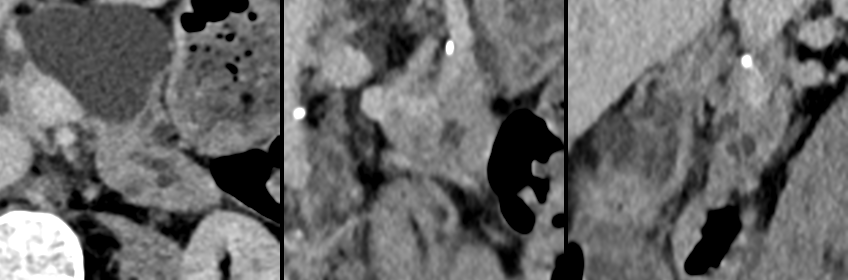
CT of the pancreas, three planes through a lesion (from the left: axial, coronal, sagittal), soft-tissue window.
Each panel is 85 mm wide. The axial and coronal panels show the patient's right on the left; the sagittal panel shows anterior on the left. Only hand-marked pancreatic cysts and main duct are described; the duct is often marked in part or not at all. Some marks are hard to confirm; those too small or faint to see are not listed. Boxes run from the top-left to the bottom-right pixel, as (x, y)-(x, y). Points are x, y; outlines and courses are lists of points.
On this image: All three panels show a cystic lesion in the pancreas. On these planes it measures about 7 mm transverse, 9 mm anteroposterior and 6 mm craniocaudal. The panels also cut five other cystic lesions. The main duct can be seen on the axial, coronal and sagittal panels, about 4 mm wide. The lesion comes within 1 mm of the main duct. Outline of the cyst on the axial panel: (162, 161) (171, 163) (175, 172) (175, 183) (171, 187) (163, 187) (157, 181) (155, 164). Position of the cyst on the coronal panel: (439, 126)-(461, 144). Outline of the cyst on the sagittal panel: (745, 139) (754, 143) (756, 150) (753, 154) (737, 157) (729, 152) (728, 148) (730, 145) (737, 144).
Summary: 9 mm cystic lesion in the pancreas.